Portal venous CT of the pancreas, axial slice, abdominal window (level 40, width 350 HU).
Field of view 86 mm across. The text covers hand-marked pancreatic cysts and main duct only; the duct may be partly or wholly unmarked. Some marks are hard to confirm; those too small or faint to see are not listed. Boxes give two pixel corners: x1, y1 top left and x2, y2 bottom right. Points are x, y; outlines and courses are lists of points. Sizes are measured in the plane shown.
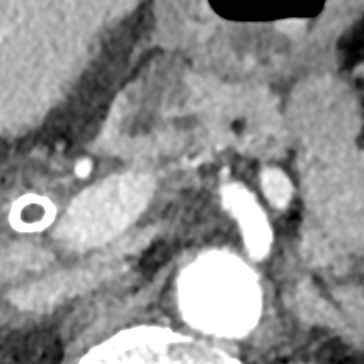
{"cysts": "This slice shows a cystic lesion in the pancreas, about 22 x 12 mm.", "measurements": "It measures about 25 HU.", "main duct": "The main duct crosses this plane, about 3 mm in diameter.", "position": "Outline of the cyst: 156,56 176,56 180,60 183,66 181,82 184,100 179,104 163,104 156,125 150,131 134,137 123,130 124,121 136,110 136,107 128,100 125,91 137,79 144,66. Main duct: (183, 123).", "impression": "Pancreatic cystic lesion, up to 22 mm. Main duct up to about 3 mm wide where seen."}